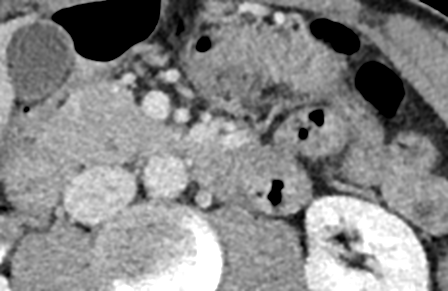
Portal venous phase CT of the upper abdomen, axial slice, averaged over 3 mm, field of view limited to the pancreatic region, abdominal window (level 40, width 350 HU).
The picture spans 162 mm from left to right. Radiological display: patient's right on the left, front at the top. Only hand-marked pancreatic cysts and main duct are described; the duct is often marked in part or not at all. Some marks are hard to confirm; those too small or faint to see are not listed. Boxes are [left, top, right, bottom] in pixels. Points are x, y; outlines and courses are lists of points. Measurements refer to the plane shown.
A cyst is seen in the pancreas; it measures about 5 mm here. Cyst at (109, 145).